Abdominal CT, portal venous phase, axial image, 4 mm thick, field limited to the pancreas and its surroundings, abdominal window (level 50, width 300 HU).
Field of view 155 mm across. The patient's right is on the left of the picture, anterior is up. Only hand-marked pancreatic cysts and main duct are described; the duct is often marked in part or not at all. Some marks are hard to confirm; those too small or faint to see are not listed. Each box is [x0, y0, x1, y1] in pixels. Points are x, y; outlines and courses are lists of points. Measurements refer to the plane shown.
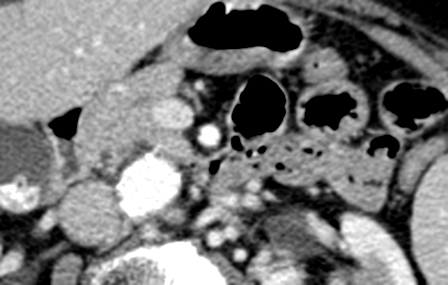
A cystic lesion is seen in the pancreas; it measures about 6 x 5 mm here. The main duct crosses this plane, about 2 mm in diameter. Position of the cyst: [134, 141, 150, 154]. Position of the main duct: (146, 97).